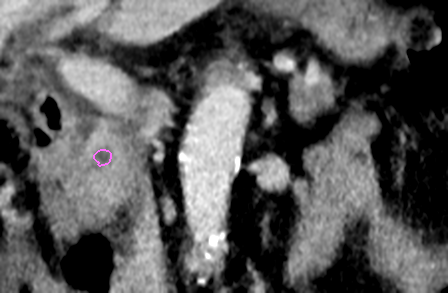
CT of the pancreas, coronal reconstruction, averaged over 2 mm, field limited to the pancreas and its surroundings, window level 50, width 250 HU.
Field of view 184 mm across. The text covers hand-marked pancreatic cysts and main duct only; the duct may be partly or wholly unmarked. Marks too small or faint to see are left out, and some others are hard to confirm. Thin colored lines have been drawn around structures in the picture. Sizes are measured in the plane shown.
On this image: The structure outlined in pink is the main pancreatic duct. No pancreatic cyst is seen on this plane. The main duct crosses this plane, about 4 mm in diameter.
Conclusion: Main duct up to about 4 mm wide where seen.